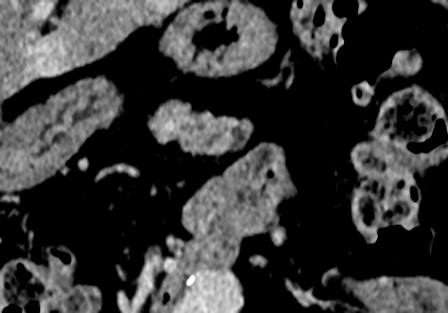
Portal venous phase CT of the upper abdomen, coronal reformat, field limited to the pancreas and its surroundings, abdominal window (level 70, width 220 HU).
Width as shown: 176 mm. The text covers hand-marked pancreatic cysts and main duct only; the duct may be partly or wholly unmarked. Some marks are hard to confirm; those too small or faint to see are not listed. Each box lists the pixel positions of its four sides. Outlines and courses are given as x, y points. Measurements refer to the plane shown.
There are three pancreatic cysts in view. From left to right on the picture: The first is about 4 mm. The second is about 6 x 2 mm. The third measures about 9 by 6 mm. First cyst at (201, 126). Position of the second cyst: left=210, top=132, right=220, bottom=141. Third cyst: left=231, top=125, right=244, bottom=147.